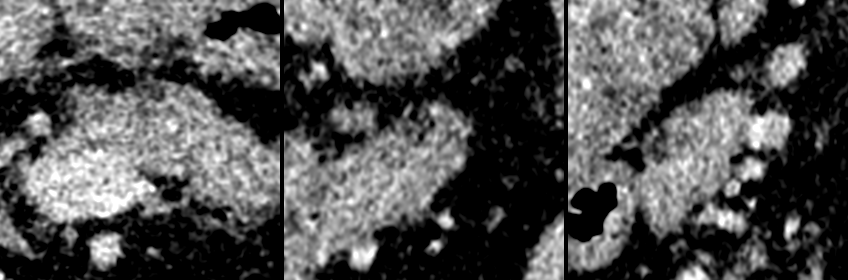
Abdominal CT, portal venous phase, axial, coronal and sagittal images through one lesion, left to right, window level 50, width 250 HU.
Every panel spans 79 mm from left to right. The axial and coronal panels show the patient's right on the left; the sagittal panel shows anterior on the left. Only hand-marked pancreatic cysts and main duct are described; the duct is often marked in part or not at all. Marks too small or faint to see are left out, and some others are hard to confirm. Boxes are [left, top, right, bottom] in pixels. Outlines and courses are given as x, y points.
All three panels show a cyst in the pancreas. Dimensions on these planes: 9 (transverse) x 7 (AP) x 7 (craniocaudal) mm. Cyst on the axial panel at [133, 84, 162, 105]. Cyst on the coronal panel: [402, 117, 432, 137]. Cyst on the sagittal panel: [651, 132, 673, 154].